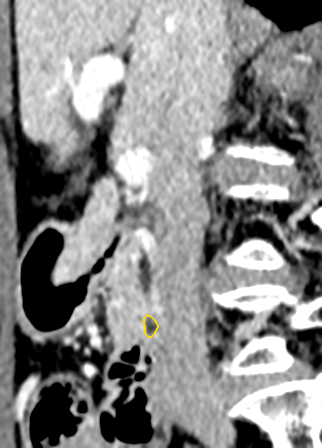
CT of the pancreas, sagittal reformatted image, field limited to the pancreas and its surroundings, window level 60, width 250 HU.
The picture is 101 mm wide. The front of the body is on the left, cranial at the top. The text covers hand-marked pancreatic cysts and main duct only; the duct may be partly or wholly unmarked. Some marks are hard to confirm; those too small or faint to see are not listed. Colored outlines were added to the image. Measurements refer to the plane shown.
The yellow outline marks the main pancreatic duct. This plane does not pass through a cyst. The main duct crosses this plane, about 4 mm wide.